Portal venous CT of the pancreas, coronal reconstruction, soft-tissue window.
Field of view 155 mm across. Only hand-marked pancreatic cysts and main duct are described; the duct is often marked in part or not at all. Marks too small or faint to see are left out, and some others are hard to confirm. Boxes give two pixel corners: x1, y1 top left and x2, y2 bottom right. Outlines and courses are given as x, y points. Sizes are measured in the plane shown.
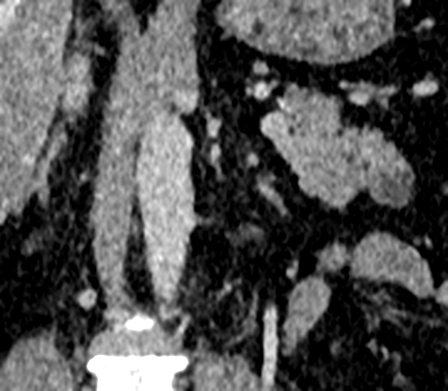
Findings: This plane shows two cysts in the pancreas. They are listed from left to right on the picture. The first measures about 5 mm. The second measures about 15 x 13 mm. The attenuation of the second is about 5 HU. First cyst: x1=362 y1=161 x2=369 y2=174. Second cyst at x1=375 y1=170 x2=410 y2=204.
IMPRESSION: Two cystic lesions of the pancreas on this image.